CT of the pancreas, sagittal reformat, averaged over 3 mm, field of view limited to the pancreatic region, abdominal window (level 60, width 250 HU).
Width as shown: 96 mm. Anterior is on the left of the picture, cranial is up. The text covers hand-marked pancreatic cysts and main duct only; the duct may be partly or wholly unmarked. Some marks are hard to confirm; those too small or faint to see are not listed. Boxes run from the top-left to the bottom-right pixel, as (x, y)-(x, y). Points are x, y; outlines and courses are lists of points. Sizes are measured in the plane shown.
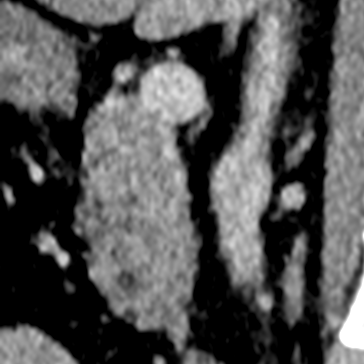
FINDINGS: There is a pancreatic cyst, measuring about 6 by 3 mm on this plane. Cyst at (122, 220)-(141, 232).
Impression: Pancreatic cyst.